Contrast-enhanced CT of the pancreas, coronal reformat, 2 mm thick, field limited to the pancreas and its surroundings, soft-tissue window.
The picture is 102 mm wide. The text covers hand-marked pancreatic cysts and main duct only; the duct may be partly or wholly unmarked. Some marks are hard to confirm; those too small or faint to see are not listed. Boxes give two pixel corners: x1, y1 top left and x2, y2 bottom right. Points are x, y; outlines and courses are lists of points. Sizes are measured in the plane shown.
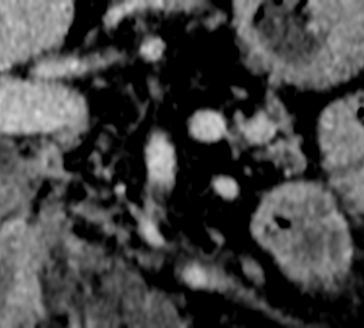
On this image: Pancreatic cystic lesion, about 3.9 x 1.9 cm in this plane. The picture's edge cuts through it. Its attenuation is about 5 HU. The edge of the cyst runs through 86,243 102,244 109,255 122,257 127,267 142,280 144,291 148,295 175,296 178,300 175,313 184,327 131,327 138,311 124,296 119,296 114,301 108,318 90,318 76,304 75,294 66,287 65,270 66,258 77,246.
IMPRESSION: Cystic lesion in the pancreas.